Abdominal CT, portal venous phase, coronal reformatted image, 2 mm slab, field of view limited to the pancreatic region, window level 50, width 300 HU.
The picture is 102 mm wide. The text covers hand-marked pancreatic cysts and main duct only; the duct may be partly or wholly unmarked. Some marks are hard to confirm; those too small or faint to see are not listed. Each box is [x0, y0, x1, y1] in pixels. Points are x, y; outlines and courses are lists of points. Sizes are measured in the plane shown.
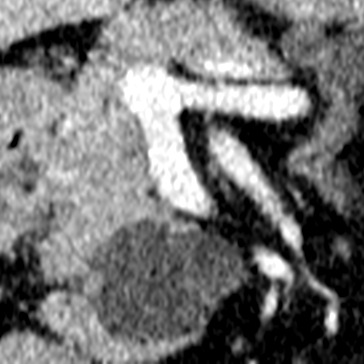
Findings: Pancreatic cyst, about 45 x 34 mm in this plane. It measures about 5 HU. Cyst at [89, 224, 247, 343].
Conclusion: 45 mm cyst in the pancreas.